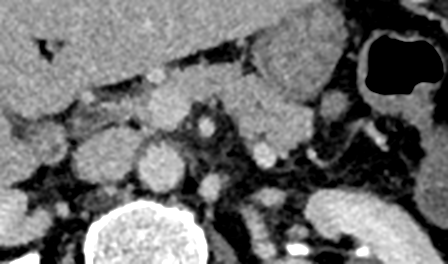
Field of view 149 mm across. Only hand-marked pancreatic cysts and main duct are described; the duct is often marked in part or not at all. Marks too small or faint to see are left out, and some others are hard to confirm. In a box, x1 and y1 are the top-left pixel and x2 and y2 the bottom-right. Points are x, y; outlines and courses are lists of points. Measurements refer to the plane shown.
Abdominal CT, portal venous phase, transverse slice, window level 60, width 250 HU.
- Cysts: No pancreatic cyst is seen on this slice.
- Main duct: The main duct is cut in two separate segments on this slice, about 2 mm in diameter.
- Position: Position of the first duct segment: (211, 81). The second duct segment runs through 257,104 278,117.
- Impression: Main duct up to about 2 mm wide where seen.